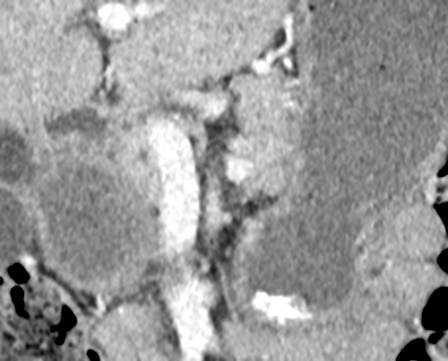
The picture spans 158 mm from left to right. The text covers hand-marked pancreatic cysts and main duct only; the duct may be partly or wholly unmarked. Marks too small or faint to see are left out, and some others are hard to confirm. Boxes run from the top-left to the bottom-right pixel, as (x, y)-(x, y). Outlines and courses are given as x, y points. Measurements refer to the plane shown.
Contrast-enhanced CT of the pancreas, coronal reconstruction, 2 mm slab, abdominal window (level 40, width 350 HU).
This plane does not pass through a cyst. The main duct crosses this plane, about 3 mm in caliber. Main duct at (144, 154).